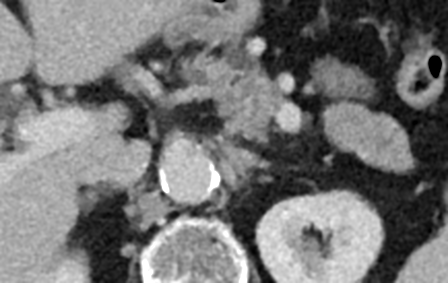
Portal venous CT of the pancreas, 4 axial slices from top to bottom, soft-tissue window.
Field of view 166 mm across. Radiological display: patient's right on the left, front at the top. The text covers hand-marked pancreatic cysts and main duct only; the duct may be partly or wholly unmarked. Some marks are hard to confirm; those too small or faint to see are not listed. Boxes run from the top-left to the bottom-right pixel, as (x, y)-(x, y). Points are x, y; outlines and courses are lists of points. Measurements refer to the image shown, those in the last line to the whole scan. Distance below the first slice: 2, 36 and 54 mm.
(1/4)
There are two pancreatic cysts in view. From left to right on the picture: The first measures about 6 x 4 mm. The second is about 10 x 9 mm. The attenuation of the second is about 5 HU. First cyst: (193, 71)-(205, 83). Position of the second cyst: (226, 44)-(250, 67).
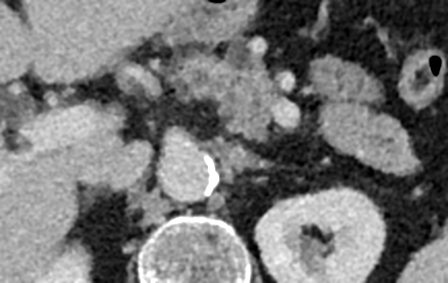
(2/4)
There are two pancreatic cysts in view. They are listed from left to right on the picture. The first measures about 5 mm. The second measures about 12 by 9 mm. Position of the first cyst: (199, 77). Position of the second cyst: (226, 38)-(252, 65).
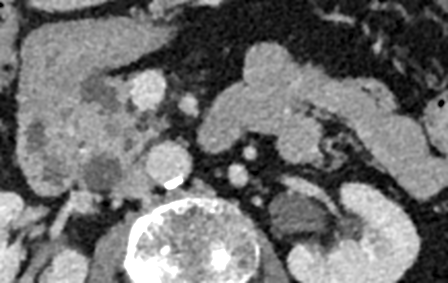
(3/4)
Pancreatic cyst, about 18 by 12 mm in this plane. The main duct is cut in three separate segments on this slice, 5 to 7 mm in diameter. Position of the cyst: (80, 74)-(119, 112). Position of the first duct segment: (100, 112). Position of the second duct segment: (111, 129). Third duct segment: (128, 144).
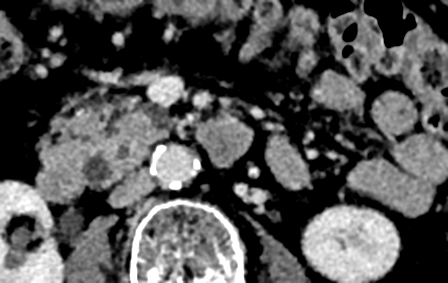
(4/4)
Pancreatic cyst, about 12 by 8 mm in this plane. The main duct crosses this plane, about 4 mm in caliber. Cyst at (144, 105)-(168, 129). Main duct at (122, 153).
Impression: Four cystic lesions of the pancreas, the largest 31 mm. The main duct measures up to about 7 mm.